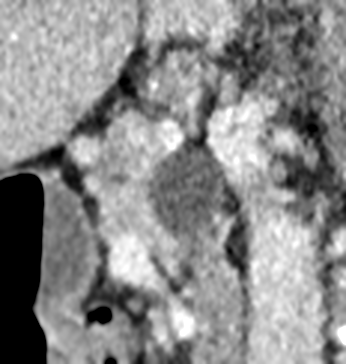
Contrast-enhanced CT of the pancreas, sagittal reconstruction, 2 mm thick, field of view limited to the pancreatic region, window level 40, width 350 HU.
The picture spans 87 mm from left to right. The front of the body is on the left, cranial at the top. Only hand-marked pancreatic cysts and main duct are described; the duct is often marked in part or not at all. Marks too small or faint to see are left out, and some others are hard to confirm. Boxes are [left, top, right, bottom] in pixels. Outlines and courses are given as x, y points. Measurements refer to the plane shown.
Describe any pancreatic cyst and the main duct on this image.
Pancreatic cyst, about 2.3 x 2.0 cm in this plane. It measures about 5 HU, against about 120 HU in the tissue around it. It lies about 6 mm from the main duct. The main duct crosses this plane, about 3 mm wide. Outline of the cyst: 185,148 207,151 217,161 224,177 218,187 217,211 211,221 199,228 195,239 171,233 156,216 146,193 147,186 154,173 155,164 169,154. Main duct at (120, 179).